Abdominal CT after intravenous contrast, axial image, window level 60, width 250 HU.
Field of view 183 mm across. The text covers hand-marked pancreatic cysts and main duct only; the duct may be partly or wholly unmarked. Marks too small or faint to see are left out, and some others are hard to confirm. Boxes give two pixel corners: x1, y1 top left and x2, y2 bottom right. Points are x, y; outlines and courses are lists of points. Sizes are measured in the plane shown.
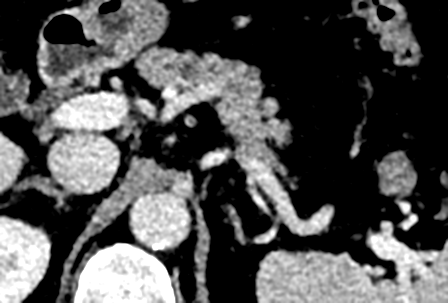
The main duct is cut in two separate segments on this slice, about 3 mm in diameter. Position of the first duct segment: (166, 65). Course of the second duct segment: 231,84 240,94.